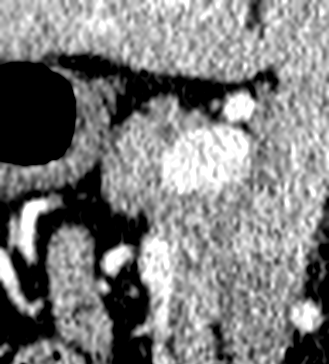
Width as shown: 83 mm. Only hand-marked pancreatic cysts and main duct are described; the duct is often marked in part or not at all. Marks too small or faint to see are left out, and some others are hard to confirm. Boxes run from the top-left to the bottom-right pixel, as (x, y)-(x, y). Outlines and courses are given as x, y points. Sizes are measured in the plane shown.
Portal venous phase CT of the upper abdomen, sagittal reformat, field limited to the pancreas and its surroundings, soft-tissue window.
- Cysts: A cyst is seen in the pancreas; it measures about 4 mm here.
- Main duct: The main pancreatic duct is cut across, about 2 mm wide.
- Position: Position of the cyst: (155, 175). Main duct at (164, 126).
- Impression: Cyst in the pancreas. Main duct up to about 2 mm wide where seen.